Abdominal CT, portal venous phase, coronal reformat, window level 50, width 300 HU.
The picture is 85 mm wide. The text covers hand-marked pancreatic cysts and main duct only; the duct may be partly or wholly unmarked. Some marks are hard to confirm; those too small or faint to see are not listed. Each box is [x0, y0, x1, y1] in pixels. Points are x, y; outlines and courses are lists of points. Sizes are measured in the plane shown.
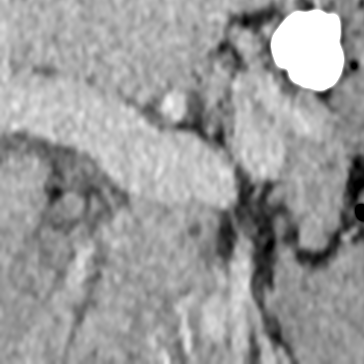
FINDINGS: A cyst is seen in the pancreas; it measures about 4 mm here. Position of the cyst: (194, 231).
Conclusion: 4 mm cyst in the pancreas.